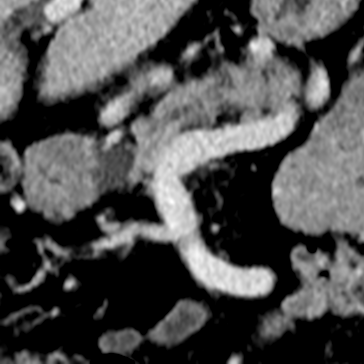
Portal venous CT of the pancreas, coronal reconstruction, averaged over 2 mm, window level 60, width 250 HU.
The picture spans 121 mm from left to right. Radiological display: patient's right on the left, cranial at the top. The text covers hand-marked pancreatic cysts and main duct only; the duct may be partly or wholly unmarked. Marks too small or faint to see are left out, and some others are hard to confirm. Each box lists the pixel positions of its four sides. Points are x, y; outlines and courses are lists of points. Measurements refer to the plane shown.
This plane shows two cysts in the pancreas. From left to right on the picture: The first is about 17 by 11 mm. The second is about 6 by 4 mm. The attenuation of the first is about 10 HU. The main pancreatic duct meets this plane in two places, about 3 mm in diameter. First cyst at left=91, top=144, right=133, bottom=188. Second cyst at left=216, top=67, right=231, bottom=83. The first duct segment runs through (173, 116) (187, 108). Second duct segment at (266, 102).